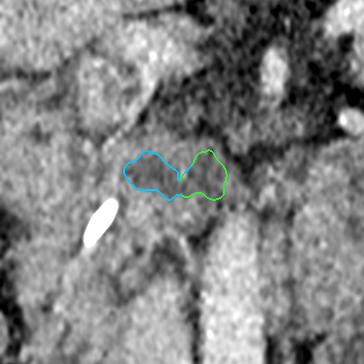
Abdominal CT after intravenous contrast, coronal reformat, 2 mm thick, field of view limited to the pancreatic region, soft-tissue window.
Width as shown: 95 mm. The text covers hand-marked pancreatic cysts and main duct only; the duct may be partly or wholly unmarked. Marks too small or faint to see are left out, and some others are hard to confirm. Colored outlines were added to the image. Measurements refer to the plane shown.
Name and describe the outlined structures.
The structure outlined in blue is a cystic lesion of the pancreas. The green outline marks the main pancreatic duct. One pancreatic cystic lesion appears as two separate parts on this plane. They are listed from left to right on the picture. The first measures about 17 x 10 mm. The second is about 10 by 8 mm. The first and second are under 3 mm apart and together measure about 26 x 12 mm. The attenuation of the first is about 20 HU. The first lies less than 1 mm from the main pancreatic duct on this image. The attenuation of the second is about 15 HU; the surrounding tissue measures about 50 HU. The second lies less than 1 mm from the main pancreatic duct on this image. The main pancreatic duct runs in this plane for about 25 mm, about 4 mm wide.